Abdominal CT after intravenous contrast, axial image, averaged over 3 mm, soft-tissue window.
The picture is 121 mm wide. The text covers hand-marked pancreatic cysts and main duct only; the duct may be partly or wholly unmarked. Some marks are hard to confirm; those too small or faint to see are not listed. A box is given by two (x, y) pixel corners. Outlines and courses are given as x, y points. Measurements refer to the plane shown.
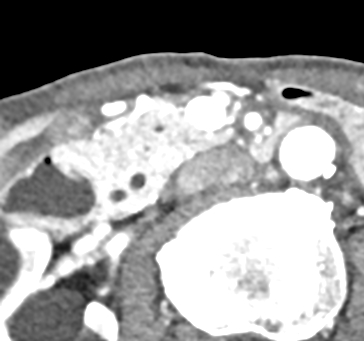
Description: There is a pancreatic cystic lesion, measuring about 3 mm on this slice. The main duct crosses this plane, about 5 mm in diameter. Cyst: (158, 128). Main duct at (137, 181).
Summary: Cystic lesion in the pancreas. Main pancreatic duct up to about 5 mm in this view.